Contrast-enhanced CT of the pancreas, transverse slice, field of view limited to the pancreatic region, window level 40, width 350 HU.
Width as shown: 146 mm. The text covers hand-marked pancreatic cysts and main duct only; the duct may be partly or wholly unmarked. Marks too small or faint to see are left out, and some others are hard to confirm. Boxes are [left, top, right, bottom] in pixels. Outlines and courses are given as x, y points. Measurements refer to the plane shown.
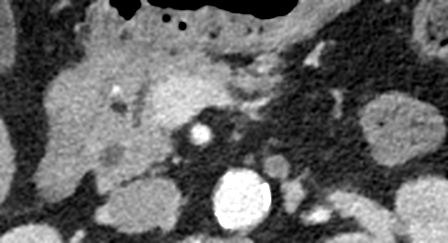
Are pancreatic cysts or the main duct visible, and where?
A cystic lesion is seen in the pancreas; it measures about 6 x 4 mm here. The main pancreatic duct runs in this plane for about 15 mm, about 3 mm wide. Position of the cyst: [110, 101, 126, 114]. The main duct runs through 136,123 138,105 146,83.